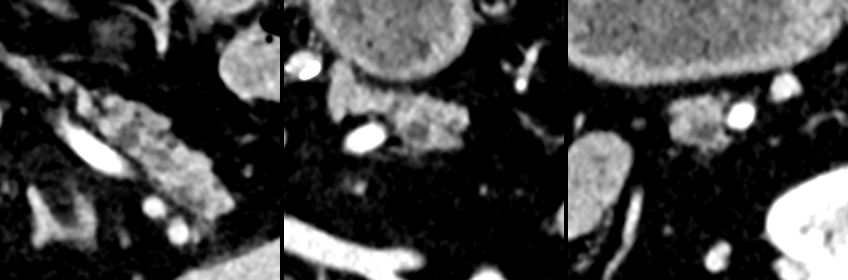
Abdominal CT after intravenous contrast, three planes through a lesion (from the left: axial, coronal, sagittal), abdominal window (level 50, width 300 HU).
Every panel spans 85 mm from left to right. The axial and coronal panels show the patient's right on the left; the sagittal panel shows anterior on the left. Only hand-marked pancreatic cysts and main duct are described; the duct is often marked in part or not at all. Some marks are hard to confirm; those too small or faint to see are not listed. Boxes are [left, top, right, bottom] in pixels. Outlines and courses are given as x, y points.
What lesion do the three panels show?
The three planes cross in a pancreatic cystic lesion. On these planes it measures about 8 mm transverse, 8 mm anteroposterior and 7 mm craniocaudal. Measured obliquely, it reaches about 10 mm. The panels also cut one other cystic lesion. Cyst on the axial panel at [116, 120, 141, 146]. Position of the cyst on the coronal panel: [406, 121, 428, 143]. Cyst on the sagittal panel at [691, 120, 715, 142].